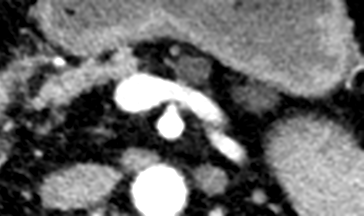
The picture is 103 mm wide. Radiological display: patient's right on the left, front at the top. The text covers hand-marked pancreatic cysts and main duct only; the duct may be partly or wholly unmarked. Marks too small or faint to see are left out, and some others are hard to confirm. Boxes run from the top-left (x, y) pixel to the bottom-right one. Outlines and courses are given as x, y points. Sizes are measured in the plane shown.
Portal venous phase CT of the upper abdomen, transverse slice, 3 mm slab, field limited to the pancreas and its surroundings, abdominal window (level 50, width 300 HU).
One pancreatic cystic lesion appears as two separate parts on this slice. They are listed from left to right on the picture. The first is about 10 x 8 mm. The second measures about 12 x 8 mm. The attenuation of the first is about 15 HU. The attenuation of the second is about 15 HU. Outline of the first part: 182,56 203,59 209,66 206,79 199,83 191,83 179,78 175,72 174,63. The edge of the second part runs through 250,83 262,84 274,92 276,100 270,108 251,110 235,98 234,91.